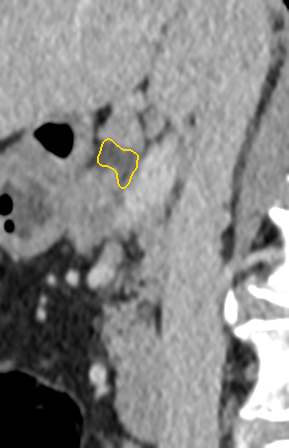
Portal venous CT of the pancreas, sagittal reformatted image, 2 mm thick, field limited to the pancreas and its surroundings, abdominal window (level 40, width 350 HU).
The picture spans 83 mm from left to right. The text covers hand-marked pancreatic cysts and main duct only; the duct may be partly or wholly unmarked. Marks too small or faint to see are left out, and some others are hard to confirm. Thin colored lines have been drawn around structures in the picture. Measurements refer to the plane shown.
On this image: The structure outlined in yellow is a cystic lesion of the pancreas. There is a pancreatic cystic lesion, measuring about 14 by 10 mm on this plane. It measures about 10 HU, against about 75 HU in the tissue around it.
Impression: Pancreatic cystic lesion.